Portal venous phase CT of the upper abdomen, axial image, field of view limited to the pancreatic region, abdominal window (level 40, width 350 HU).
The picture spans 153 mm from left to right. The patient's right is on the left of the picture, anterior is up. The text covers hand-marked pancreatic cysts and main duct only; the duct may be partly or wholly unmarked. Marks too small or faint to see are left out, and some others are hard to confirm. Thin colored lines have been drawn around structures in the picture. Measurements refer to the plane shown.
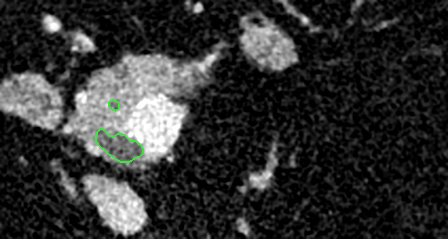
- Outlines: The structures outlined in green are cystic lesions of the pancreas.
- Cysts: This slice shows two cysts in the pancreas. They are listed from left to right, the upper first where one lies above another. The first measures about 4 mm. The second measures about 17 by 8 mm.
- Measurements: The second measures about 15 HU.
- Impression: Two cystic lesions of the pancreas on this image.